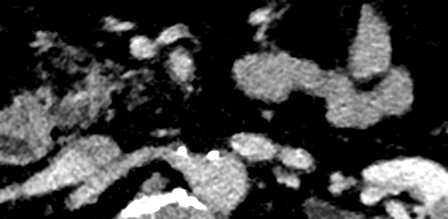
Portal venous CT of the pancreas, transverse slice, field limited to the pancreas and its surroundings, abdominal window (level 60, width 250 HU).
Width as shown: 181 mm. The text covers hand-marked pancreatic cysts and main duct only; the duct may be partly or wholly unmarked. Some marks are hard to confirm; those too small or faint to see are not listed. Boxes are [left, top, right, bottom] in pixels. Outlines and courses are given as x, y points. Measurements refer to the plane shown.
{"cysts": "Pancreatic cyst, about 6 x 3 mm in this plane.", "position": "Cyst at [71, 73, 83, 83].", "impression": "Pancreatic cyst."}